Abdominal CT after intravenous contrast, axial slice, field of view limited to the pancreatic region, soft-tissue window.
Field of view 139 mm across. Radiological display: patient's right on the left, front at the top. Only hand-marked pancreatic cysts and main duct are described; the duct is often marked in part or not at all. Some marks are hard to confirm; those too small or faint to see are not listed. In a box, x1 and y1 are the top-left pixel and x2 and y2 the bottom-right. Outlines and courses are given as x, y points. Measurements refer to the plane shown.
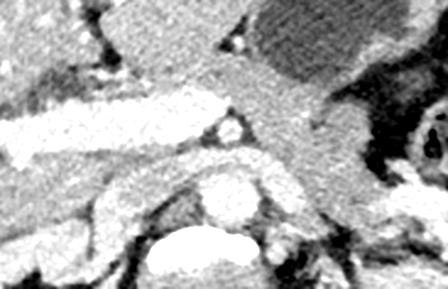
This slice does not pass through a cyst. The main pancreatic duct is cut across, about 3 mm in diameter. Main duct at (217, 74).